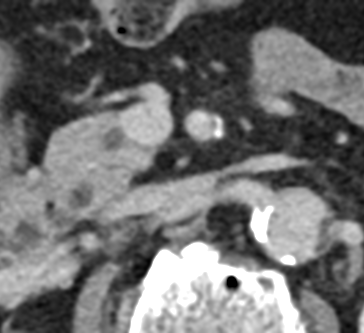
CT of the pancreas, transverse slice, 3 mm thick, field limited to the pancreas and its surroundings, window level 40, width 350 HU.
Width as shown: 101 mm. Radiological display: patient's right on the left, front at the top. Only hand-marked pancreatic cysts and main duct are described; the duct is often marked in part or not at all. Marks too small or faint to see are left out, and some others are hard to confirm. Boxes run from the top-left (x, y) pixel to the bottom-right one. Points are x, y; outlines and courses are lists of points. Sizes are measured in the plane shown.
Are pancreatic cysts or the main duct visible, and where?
Pancreatic cyst, about 7 x 6 mm in this plane. The main duct crosses this plane, about 2 mm in diameter. Position of the cyst: (101, 127) to (125, 150). Main duct: (112, 166).